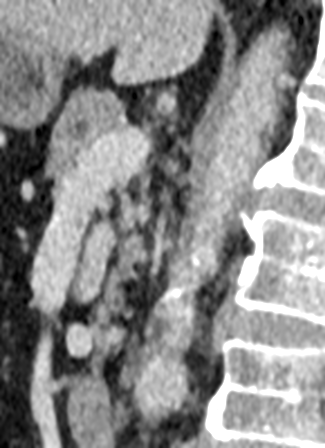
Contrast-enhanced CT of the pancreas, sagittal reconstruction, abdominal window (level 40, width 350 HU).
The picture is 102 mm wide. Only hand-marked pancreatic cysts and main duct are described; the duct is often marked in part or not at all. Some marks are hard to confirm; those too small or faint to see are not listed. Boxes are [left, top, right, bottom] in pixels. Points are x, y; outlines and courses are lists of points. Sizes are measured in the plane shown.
- Cysts: No pancreatic cyst is seen on this plane.
- Main duct: The main pancreatic duct is cut across, about 5 mm in diameter.
- Position: Main duct at (78, 130).
- Impression: Main duct up to about 5 mm wide where seen.